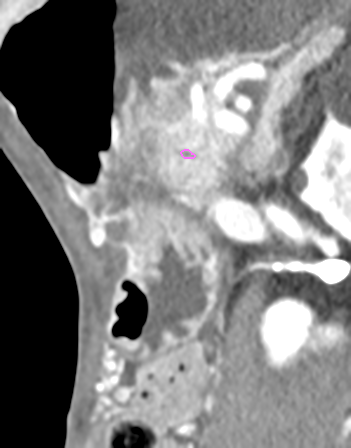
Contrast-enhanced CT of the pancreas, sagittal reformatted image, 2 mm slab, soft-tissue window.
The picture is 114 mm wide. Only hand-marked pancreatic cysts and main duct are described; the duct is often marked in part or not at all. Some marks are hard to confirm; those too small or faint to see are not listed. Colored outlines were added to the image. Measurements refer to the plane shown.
FINDINGS: The pink outline marks the main pancreatic duct. This plane does not pass through a cyst. The main duct crosses this plane, about 2 mm wide.
Summary: Main pancreatic duct up to about 2 mm in this view.